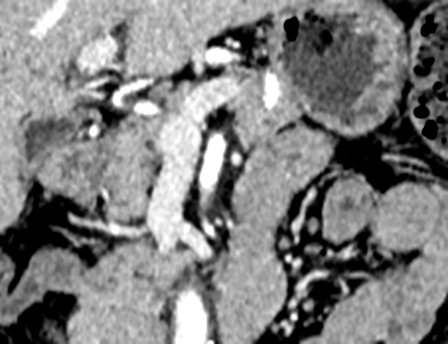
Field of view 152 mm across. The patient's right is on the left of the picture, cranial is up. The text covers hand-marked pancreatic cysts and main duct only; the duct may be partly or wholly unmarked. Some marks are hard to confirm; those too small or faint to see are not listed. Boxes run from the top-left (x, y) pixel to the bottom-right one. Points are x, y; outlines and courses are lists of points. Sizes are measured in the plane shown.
Contrast-enhanced CT of the pancreas, coronal reformat, field limited to the pancreas and its surroundings, window level 60, width 250 HU.
- Cysts: This plane does not pass through a cyst.
- Main duct: The main pancreatic duct meets this plane in two places, 2 to 4 mm in diameter.
- Position: First duct segment at (149, 143). Position of the second duct segment: (268, 122).
- Impression: Main pancreatic duct up to about 4 mm in this view.